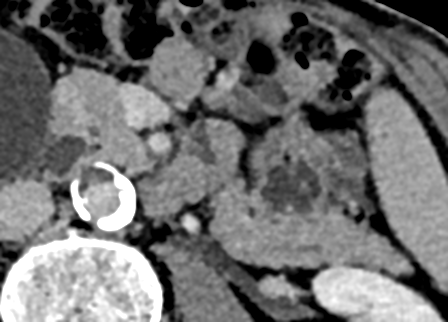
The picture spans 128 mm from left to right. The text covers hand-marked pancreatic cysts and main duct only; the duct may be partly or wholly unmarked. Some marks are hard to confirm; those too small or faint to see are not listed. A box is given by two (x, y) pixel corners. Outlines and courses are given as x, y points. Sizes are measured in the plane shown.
CT of the pancreas, transverse slice, field of view limited to the pancreatic region, window level 60, width 250 HU.
{"cysts": "This slice shows a cyst in the pancreas, about 4 mm.", "main duct": "The main duct is cut in two separate segments on this slice, about 3 mm wide.", "position": "Cyst at (93, 131). First duct segment at (95, 147). Course of the second duct segment: (305, 248) (315, 248).", "impression": "Cyst in the pancreas. Main pancreatic duct up to about 3 mm in this view."}